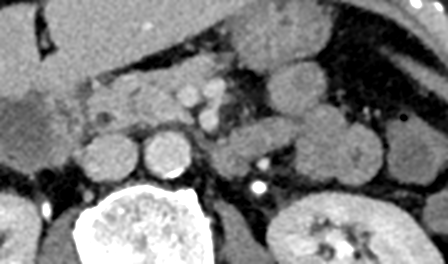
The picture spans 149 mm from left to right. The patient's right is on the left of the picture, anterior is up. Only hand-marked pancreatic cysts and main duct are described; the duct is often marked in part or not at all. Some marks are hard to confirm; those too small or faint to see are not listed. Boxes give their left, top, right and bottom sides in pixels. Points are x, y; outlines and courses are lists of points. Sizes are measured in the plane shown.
Abdominal CT, portal venous phase, axial slice, 3 mm thick, window level 50, width 250 HU.
Findings: This slice does not pass through a cyst. The main pancreatic duct meets this plane in two places, about 3 mm in diameter. Position of the first duct segment: (136, 91). Second duct segment: (154, 82).
Summary: Main pancreatic duct up to about 3 mm in this view.